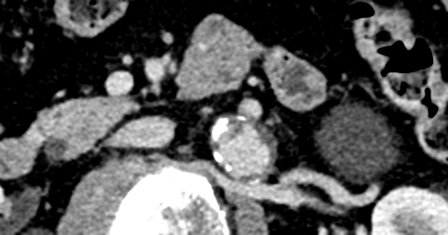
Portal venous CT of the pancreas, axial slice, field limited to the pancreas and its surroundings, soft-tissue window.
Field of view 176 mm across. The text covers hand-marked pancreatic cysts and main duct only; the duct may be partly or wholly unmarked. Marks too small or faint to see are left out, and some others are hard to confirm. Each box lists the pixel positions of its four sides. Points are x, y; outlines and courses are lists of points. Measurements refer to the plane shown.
Description: No pancreatic cyst is seen on this slice. The main pancreatic duct is cut across, about 3 mm in caliber. Main duct at (84, 132).
Conclusion: Main pancreatic duct up to about 3 mm in this view.